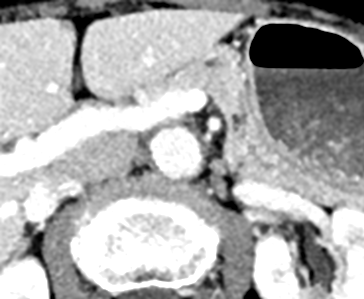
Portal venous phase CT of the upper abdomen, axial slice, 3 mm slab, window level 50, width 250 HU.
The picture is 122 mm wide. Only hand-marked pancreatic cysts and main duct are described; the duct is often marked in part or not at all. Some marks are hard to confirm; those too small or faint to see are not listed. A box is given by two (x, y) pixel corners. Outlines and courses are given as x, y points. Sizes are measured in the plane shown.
{"cysts": "This slice shows a cystic lesion in the pancreas, about 6 by 4 mm.", "main duct": "The main pancreatic duct meets this plane in two places, 2 to 4 mm in caliber.", "position": "Cyst: (232, 115)-(245, 129). First duct segment at (212, 62). The second duct segment runs through (252, 147) (266, 165).", "impression": "Cystic lesion in the pancreas. Main duct up to about 4 mm wide where seen."}